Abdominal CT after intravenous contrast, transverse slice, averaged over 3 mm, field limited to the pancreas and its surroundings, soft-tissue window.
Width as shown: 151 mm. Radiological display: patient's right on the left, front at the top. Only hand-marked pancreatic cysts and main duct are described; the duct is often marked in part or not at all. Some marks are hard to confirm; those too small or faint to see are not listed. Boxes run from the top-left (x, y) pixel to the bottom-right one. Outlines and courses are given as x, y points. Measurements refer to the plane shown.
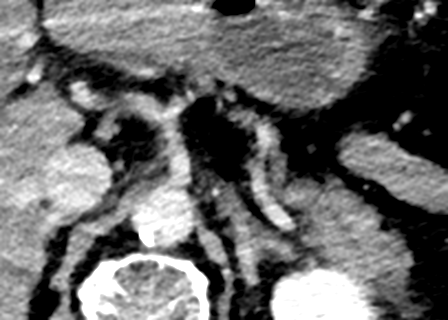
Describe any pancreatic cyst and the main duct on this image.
No pancreatic cyst is seen on this slice. The main duct is cut in three separate segments on this slice, about 3 mm wide. Position of the first duct segment: (334, 215). Position of the second duct segment: (346, 228). Third duct segment at (354, 242).